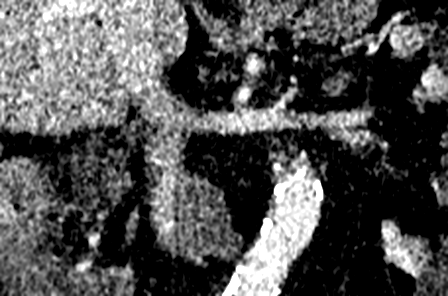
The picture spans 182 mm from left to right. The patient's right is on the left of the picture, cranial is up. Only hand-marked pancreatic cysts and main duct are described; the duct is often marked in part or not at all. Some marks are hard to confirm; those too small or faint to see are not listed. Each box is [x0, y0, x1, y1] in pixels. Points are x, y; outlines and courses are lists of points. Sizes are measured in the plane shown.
Portal venous CT of the pancreas, coronal reformatted image, field limited to the pancreas and its surroundings, abdominal window (level 70, width 220 HU).
A cyst is seen in the pancreas; it measures about 26 by 24 mm here. The edge of the cyst runs through 93,137 99,137 106,145 119,148 119,151 122,154 120,166 112,171 108,170 104,173 110,184 113,187 118,188 99,195 76,186 73,181 79,174 75,170 66,166 59,166 59,163 71,154 71,150 74,146 81,145 87,139.